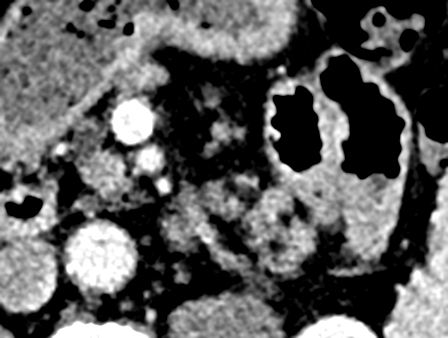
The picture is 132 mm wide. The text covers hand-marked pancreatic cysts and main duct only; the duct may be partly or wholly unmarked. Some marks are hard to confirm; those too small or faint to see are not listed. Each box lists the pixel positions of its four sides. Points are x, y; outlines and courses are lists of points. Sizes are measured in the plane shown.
Abdominal CT after intravenous contrast, axial image, 3 mm slab, field of view limited to the pancreatic region, window level 50, width 250 HU.
- Cysts: A cyst is seen in the pancreas; it measures about 12 x 7 mm here.
- Measurements: Its attenuation is about 15 HU.
- Position: Position of the cyst: left=73, top=128, right=97, bottom=165.
- Impression: 12 mm cyst in the pancreas.